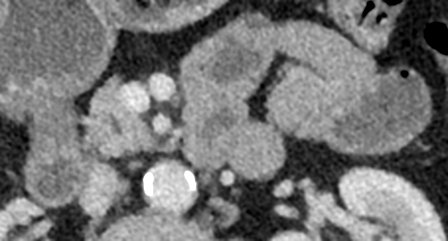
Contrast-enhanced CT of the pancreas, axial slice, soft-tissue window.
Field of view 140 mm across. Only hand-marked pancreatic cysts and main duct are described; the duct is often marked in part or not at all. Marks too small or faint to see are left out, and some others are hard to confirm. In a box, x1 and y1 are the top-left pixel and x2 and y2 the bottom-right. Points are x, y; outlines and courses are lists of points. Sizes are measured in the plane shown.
Findings: No pancreatic cyst is seen on this slice. The main duct crosses this plane, about 3 mm in caliber. Position of the main duct: (116, 127).
Impression: Main duct up to about 3 mm wide where seen.